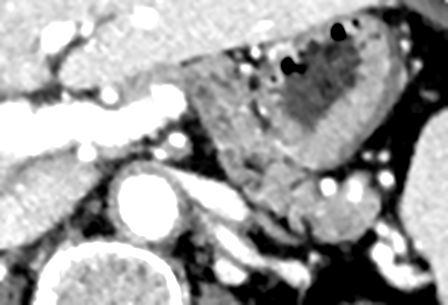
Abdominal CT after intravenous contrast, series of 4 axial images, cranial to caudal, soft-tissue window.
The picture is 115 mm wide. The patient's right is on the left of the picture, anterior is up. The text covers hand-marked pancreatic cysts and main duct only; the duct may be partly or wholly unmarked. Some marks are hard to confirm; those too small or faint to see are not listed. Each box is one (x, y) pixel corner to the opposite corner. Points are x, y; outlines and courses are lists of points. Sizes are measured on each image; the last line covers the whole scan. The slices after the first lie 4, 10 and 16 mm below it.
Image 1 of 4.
This slice does not pass through a cyst. The main pancreatic duct is cut across, about 3 mm wide. Main duct: (212, 76).
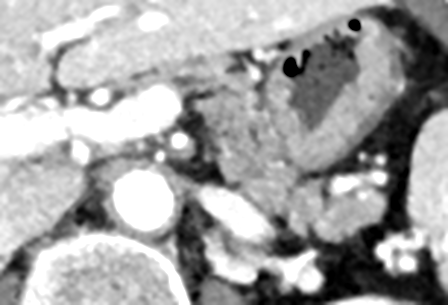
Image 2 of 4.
The main pancreatic duct meets this plane in two places, about 3 mm wide. Position of the first duct segment: (179, 81). Position of the second duct segment: (253, 132).
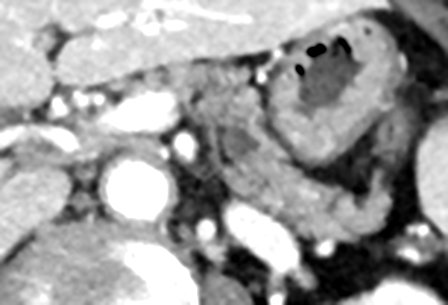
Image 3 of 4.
This slice shows a cyst in the pancreas, about 8 x 5 mm. The main duct crosses this plane, about 3 mm in diameter. Position of the cyst: (231, 128) to (257, 152). Main duct at (164, 80).
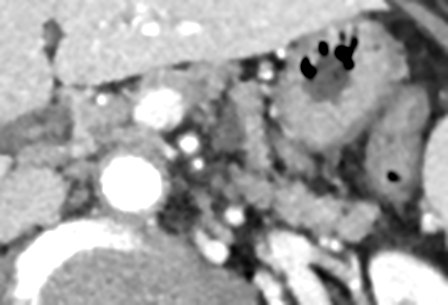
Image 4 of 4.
There is a pancreatic cyst, measuring about 11 x 6 mm on this slice. Cyst at (221, 108) to (245, 150).
IMPRESSION: Pancreatic cyst, up to 15 mm. The main duct measures up to about 3 mm.